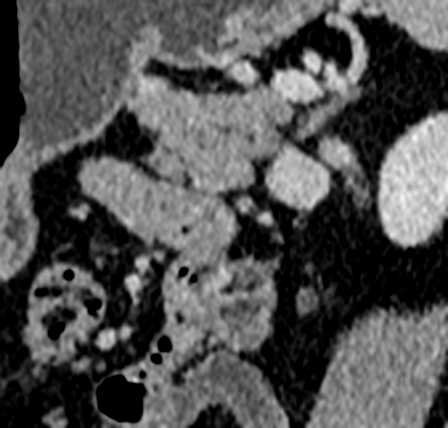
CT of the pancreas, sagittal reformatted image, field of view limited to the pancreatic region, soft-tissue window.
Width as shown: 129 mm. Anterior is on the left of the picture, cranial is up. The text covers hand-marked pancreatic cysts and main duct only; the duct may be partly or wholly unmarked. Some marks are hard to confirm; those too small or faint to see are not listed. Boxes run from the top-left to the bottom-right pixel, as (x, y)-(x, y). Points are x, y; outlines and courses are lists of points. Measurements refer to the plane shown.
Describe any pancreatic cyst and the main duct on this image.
This plane shows a cyst in the pancreas, about 4 mm. Cyst at (250, 138).